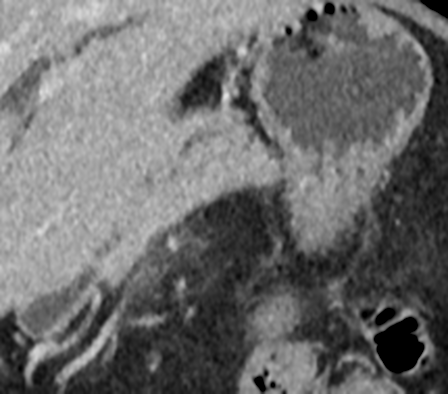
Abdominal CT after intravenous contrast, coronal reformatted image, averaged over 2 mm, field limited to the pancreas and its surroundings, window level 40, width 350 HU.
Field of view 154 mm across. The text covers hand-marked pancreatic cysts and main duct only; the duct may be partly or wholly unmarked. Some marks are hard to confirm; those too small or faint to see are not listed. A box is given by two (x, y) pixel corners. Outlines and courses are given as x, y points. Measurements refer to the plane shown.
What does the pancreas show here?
No pancreatic cyst is seen on this plane. The main duct is cut in two separate segments on this plane, about 3 mm in caliber. First duct segment: (174, 170). Course of the second duct segment: (183, 152) (194, 139) (218, 133).